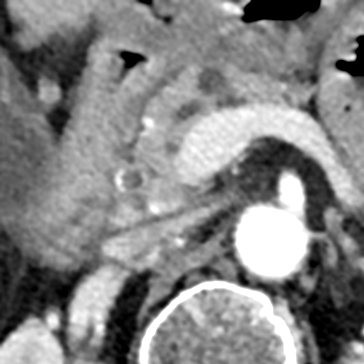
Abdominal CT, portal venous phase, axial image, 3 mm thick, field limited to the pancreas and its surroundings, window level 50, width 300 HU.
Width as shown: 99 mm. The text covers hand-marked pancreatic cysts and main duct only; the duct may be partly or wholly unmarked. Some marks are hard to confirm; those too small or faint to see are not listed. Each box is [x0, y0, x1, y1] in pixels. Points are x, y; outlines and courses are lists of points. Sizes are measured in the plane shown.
Findings: A single pancreatic lesion appears as two separate cystic areas that join on other planes. They are listed from left to right on the picture. The first measures about 8 by 7 mm. The second measures about 6 x 4 mm. The first and second lie within 3 mm of each other; together they span about 14 x 8 mm. The main duct crosses this plane, about 4 mm in diameter. The edge of the first part runs through 206,66 217,68 222,72 225,78 225,84 222,88 208,93 198,87 198,74. Second part at [220, 91, 241, 105]. Position of the main duct: (186, 111).
Impression: Cystic lesion in the pancreas. Main pancreatic duct up to about 4 mm in this view.